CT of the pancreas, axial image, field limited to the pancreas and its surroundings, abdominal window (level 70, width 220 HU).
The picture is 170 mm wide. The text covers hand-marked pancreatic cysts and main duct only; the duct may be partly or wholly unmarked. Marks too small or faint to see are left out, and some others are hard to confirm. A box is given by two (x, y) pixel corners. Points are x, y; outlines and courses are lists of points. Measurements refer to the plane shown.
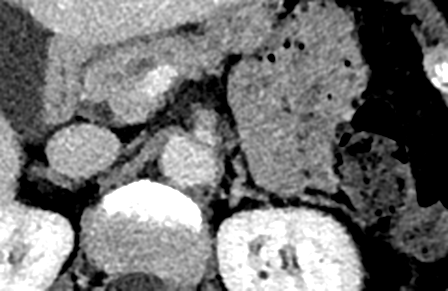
Description: This slice does not pass through a cyst. The main duct crosses this plane, about 4 mm in diameter. Main duct: (143, 63).
Impression: Main duct up to about 4 mm wide where seen.